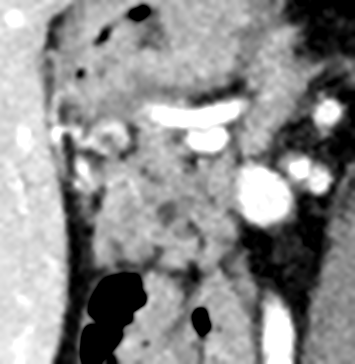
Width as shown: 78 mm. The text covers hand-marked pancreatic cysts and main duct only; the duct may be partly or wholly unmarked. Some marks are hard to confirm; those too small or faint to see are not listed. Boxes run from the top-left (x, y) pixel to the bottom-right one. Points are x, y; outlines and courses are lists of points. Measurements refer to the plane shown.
Contrast-enhanced CT of the pancreas, sagittal reformatted image, averaged over 2 mm, field limited to the pancreas and its surroundings, abdominal window (level 50, width 300 HU).
Description: There is a pancreatic cystic lesion, measuring about 6 x 5 mm on this plane. The distance from it to the main pancreatic duct is about 5 mm. The main duct crosses this plane, about 2 mm in diameter. Position of the cyst: (156, 202) to (176, 225). Main duct at (144, 172).
IMPRESSION: Cystic lesion in the pancreas. Main duct up to about 2 mm wide where seen.